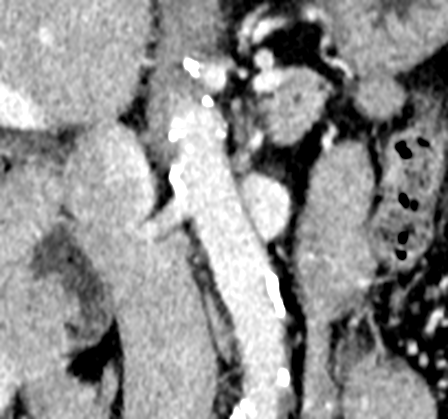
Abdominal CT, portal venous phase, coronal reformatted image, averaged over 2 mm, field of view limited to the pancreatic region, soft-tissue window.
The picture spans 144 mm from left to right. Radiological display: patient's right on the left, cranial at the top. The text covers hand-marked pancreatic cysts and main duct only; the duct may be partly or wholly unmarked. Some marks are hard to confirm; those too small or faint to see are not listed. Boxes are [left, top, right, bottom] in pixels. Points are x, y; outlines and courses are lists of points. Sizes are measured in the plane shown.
- Cysts: This plane does not pass through a cyst.
- Main duct: The main duct crosses this plane, about 3 mm in caliber.
- Position: Main duct: (297, 98).
- Impression: Main duct up to about 3 mm wide where seen.